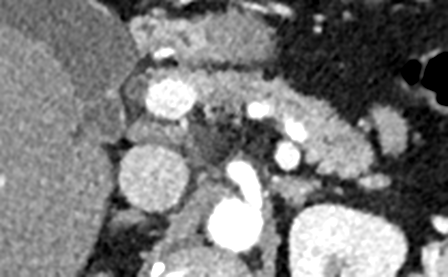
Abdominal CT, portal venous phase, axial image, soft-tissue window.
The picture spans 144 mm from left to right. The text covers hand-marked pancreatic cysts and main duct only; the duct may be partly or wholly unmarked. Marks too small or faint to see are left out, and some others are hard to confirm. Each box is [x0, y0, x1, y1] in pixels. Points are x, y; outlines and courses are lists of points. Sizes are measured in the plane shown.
{"cysts": "No pancreatic cyst is seen on this slice.", "main duct": "The main pancreatic duct is cut across, about 2 mm in caliber.", "position": "Main duct: (295, 103).", "impression": "Main pancreatic duct up to about 2 mm in this view."}